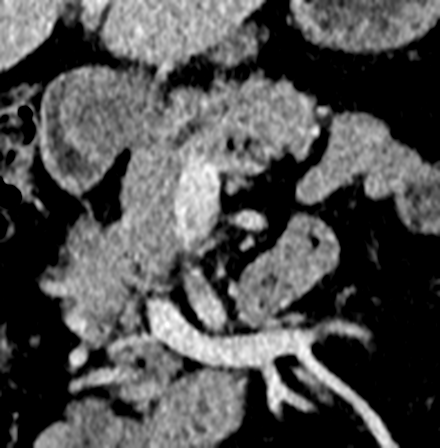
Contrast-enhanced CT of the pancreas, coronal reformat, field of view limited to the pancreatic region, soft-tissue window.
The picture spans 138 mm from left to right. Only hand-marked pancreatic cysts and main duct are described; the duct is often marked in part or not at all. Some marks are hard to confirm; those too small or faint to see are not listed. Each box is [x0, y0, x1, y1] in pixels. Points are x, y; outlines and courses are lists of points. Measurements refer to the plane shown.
The main pancreatic duct runs in this plane for about 25 mm, about 5 mm in caliber. Course of the main duct: 173,144 201,121 225,107.